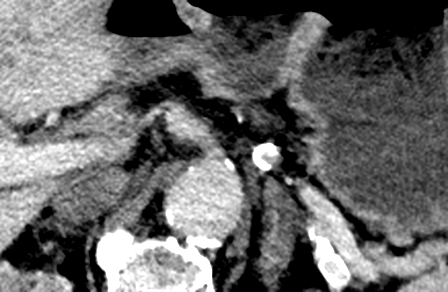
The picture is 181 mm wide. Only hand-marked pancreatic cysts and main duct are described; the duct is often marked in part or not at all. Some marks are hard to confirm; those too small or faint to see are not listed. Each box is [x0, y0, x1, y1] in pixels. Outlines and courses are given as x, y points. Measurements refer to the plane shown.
Contrast-enhanced CT of the pancreas, axial image, 3 mm thick, field of view limited to the pancreatic region, window level 70, width 220 HU.
FINDINGS: There is a pancreatic cyst, measuring about 10 x 5 mm on this slice. The edge of the cyst runs through 258,110 261,111 266,118 270,120 272,126 270,127 265,126 264,124 265,122 262,120 252,119 252,116.
Impression: Pancreatic cyst.